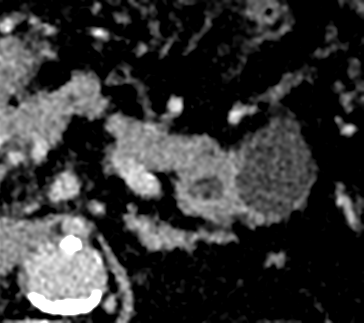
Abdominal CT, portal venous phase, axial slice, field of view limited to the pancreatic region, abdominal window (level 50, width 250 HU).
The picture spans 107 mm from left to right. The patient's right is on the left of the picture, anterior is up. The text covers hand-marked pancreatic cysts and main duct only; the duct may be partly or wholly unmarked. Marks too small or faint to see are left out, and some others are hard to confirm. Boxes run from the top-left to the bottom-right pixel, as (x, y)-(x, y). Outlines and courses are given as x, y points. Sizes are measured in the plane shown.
Two pancreatic cysts are seen on this slice. They are listed from left to right on the picture. The first measures about 10 by 7 mm. The second measures about 25 by 22 mm. The second measures about -5 HU. First cyst at (189, 176)-(223, 199). Second cyst: (235, 134)-(309, 216).